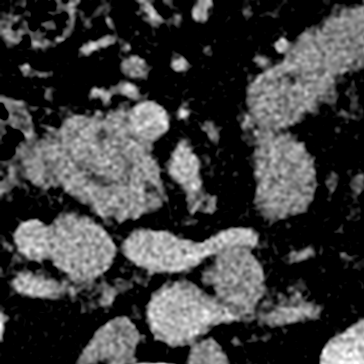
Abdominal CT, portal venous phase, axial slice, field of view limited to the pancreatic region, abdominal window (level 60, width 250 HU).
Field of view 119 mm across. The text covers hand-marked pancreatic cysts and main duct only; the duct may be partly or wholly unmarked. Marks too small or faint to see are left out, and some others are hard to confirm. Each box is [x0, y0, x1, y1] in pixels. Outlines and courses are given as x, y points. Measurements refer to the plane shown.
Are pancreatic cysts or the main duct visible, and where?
There is a pancreatic cyst, measuring about 4 mm on this slice. Position of the cyst: (101, 134).